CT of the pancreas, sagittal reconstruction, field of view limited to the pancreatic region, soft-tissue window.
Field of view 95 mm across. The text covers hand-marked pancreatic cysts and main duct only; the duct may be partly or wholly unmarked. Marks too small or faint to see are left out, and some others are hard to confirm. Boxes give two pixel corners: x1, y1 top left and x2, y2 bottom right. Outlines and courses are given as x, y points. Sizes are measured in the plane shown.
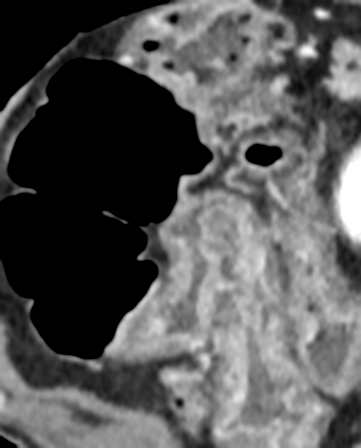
Description: Pancreatic cystic lesion, about 4 mm in this plane. Cyst: (351, 66).
Summary: 4 mm cystic lesion in the pancreas.